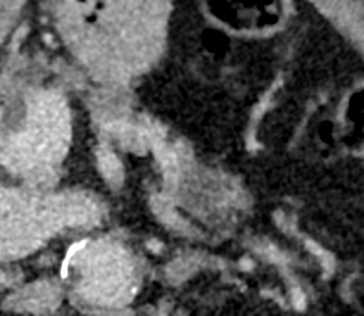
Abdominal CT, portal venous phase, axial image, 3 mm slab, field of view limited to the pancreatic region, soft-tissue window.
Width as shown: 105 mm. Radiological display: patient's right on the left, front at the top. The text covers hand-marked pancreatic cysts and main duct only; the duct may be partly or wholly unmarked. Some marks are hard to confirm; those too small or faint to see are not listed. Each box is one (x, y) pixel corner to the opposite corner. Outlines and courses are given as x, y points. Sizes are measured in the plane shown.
Findings: Pancreatic cyst, about 14 by 12 mm in this plane. It measures about 5 HU. Position of the cyst: (176, 167) to (221, 211).
IMPRESSION: Cyst in the pancreas.